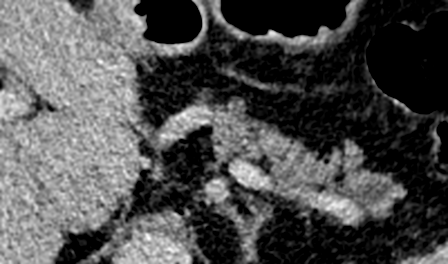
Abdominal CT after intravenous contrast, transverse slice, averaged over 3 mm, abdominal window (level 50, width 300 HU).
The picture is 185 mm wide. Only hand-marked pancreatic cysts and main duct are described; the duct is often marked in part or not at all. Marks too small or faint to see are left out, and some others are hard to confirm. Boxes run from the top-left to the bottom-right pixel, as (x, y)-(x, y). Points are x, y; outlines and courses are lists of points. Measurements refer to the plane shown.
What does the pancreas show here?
This slice shows a cystic lesion in the pancreas, about 14 x 9 mm. It measures about 5 HU, against about 45 HU in the tissue around it. Position of the cyst: (358, 181)-(390, 203).